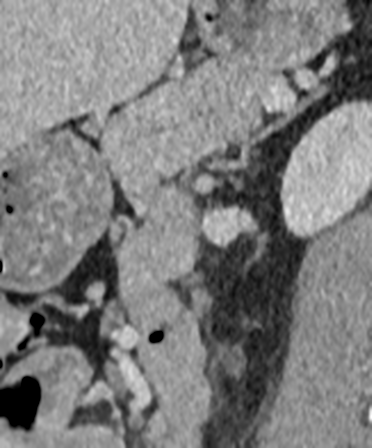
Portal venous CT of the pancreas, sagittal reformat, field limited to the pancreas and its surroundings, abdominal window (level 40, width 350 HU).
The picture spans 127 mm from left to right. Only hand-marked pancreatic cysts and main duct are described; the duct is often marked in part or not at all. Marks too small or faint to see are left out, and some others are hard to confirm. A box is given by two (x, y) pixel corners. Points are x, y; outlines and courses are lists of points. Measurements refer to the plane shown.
{"cysts": "No pancreatic cyst is seen on this plane.", "main duct": "The main duct crosses this plane, about 2 mm in caliber.", "position": "Main duct: (154, 130).", "impression": "Main duct up to about 2 mm wide where seen."}